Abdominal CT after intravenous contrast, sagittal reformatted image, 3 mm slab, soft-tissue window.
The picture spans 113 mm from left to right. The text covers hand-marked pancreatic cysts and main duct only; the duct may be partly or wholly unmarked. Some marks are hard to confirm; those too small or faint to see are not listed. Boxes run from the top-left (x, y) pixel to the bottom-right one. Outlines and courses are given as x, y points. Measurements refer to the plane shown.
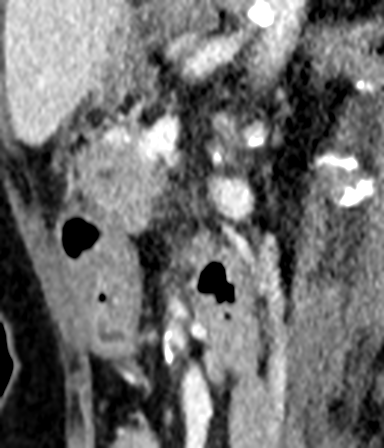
No pancreatic cyst is seen on this plane. The main pancreatic duct is cut across, about 4 mm in caliber. Main duct at (108, 174).